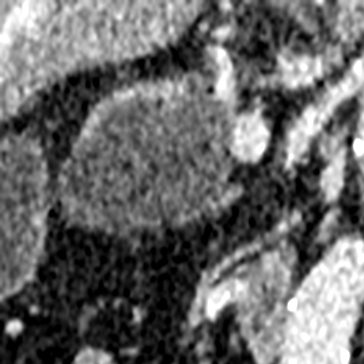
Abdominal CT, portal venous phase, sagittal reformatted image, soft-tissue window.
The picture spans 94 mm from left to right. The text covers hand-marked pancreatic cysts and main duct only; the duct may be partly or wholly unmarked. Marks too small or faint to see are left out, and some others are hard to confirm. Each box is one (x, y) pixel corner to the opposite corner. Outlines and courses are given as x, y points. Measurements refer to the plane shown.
{"cysts": "Pancreatic cyst, about 4.9 x 3.6 cm in this plane.", "measurements": "Its attenuation is about 5 HU.", "position": "Cyst at (59, 93) to (236, 234).", "impression": "49 mm cyst in the pancreas."}